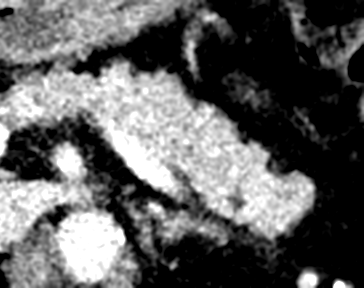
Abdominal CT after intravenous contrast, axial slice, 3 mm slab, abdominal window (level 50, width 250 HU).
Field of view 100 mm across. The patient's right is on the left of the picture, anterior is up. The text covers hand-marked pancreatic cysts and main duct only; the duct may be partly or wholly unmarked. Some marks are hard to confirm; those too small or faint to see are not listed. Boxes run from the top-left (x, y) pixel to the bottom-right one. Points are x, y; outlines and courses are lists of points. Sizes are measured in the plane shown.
FINDINGS: This slice shows a cystic lesion in the pancreas, about 6 mm. Cyst: (227, 188) to (246, 209).
IMPRESSION: Pancreatic cystic lesion.